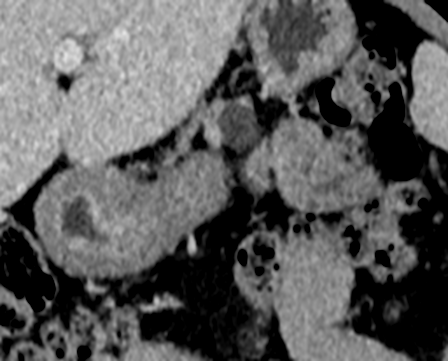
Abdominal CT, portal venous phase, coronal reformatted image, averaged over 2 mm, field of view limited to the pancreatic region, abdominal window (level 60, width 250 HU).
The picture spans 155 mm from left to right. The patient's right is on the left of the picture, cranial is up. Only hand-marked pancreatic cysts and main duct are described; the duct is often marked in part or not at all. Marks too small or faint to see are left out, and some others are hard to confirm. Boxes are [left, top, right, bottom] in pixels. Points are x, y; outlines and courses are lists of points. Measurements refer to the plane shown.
On this image: There is a pancreatic cyst, measuring about 1.8 x 1.3 cm on this plane. Its attenuation is about 10 HU. Position of the cyst: [218, 103, 260, 151].
Impression: Pancreatic cyst, up to 18 mm.